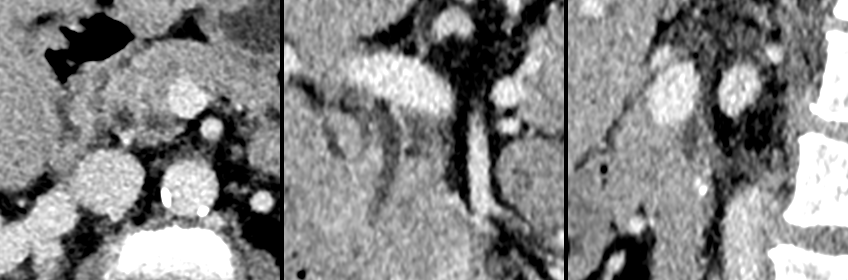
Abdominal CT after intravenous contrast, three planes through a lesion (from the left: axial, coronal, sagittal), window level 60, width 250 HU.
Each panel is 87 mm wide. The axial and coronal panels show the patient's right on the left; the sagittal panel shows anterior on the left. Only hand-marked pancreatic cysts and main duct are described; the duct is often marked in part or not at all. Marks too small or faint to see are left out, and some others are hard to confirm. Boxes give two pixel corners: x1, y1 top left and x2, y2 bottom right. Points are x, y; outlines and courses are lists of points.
On this image: Pancreatic cyst, seen in three planes. Dimensions on these planes: 9 (transverse) x 6 (AP) x 13 (craniocaudal) mm. The main duct can be seen on the axial and sagittal panels, about 2 mm wide. At its closest the lesion is about 7 mm from the main duct. Cyst on the axial panel at x1=142 y1=113 x2=163 y2=131. The edge of the cyst on the coronal panel runs through 407,117 417,120 431,139 429,142 422,144 421,151 417,155 409,158 404,156 405,149 410,141 406,124. The edge of the cyst on the sagittal panel runs through 688,124 693,124 697,128 698,135 694,157 691,159 687,158 684,154 681,143 681,138.
IMPRESSION: Pancreatic cyst, up to 13 mm.